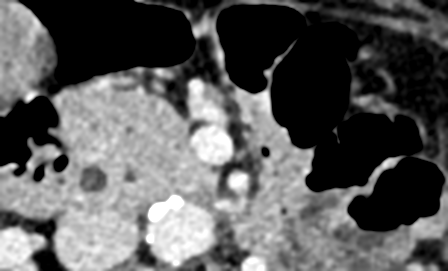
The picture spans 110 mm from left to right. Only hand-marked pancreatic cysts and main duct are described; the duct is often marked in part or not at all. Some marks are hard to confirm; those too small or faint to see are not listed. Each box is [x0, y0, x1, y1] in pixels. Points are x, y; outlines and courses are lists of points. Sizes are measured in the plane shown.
CT of the pancreas, axial slice, soft-tissue window.
FINDINGS: No pancreatic cyst is seen on this slice. The main duct crosses this plane, about 3 mm wide. Main duct at (129, 176).
Summary: Main duct up to about 3 mm wide where seen.